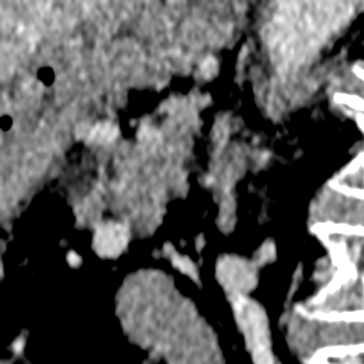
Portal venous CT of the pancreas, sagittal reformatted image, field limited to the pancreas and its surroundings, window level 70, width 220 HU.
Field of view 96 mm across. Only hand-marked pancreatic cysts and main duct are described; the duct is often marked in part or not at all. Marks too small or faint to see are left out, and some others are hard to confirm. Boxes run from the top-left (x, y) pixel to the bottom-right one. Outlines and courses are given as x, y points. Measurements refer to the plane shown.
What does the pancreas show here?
There is a pancreatic cystic lesion, measuring about 15 x 9 mm on this plane. It measures about 0 HU. It lies about 4 mm from the main duct. The main pancreatic duct is cut across, about 3 mm wide. Cyst at (51, 152) to (97, 197). Main duct at (109, 200).